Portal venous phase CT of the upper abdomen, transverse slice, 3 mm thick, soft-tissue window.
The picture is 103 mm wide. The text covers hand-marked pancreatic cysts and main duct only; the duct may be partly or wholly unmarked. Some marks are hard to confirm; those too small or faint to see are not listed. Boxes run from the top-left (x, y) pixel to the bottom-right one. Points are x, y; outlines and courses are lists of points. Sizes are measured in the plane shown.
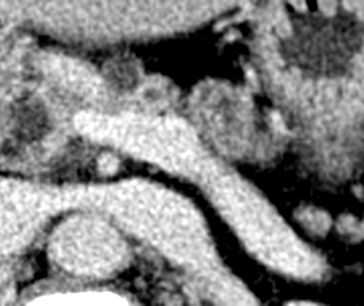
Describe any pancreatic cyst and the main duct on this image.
This slice shows three cystic areas. From left to right on the picture: The first measures about 5 mm. The second is about 6 by 4 mm. The third measures about 12 x 10 mm. The first and second are parts of one lesion that join on other planes. The attenuation of the third is about 20 HU. The third lies about 3 mm from the main duct. The main duct crosses this plane, about 3 mm in diameter. Position of the first area: (61, 164). Position of the second area: (66, 140) to (81, 158). Position of the third area: (105, 55) to (139, 94). Main duct: (151, 94).